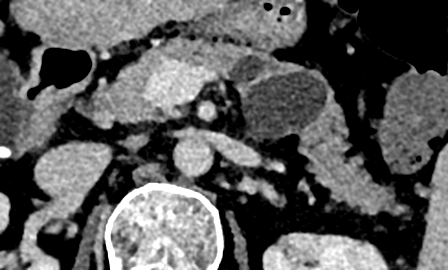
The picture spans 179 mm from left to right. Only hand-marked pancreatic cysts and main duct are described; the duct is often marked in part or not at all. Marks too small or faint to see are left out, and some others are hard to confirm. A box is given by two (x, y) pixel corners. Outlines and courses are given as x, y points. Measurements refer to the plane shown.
Portal venous phase CT of the upper abdomen, transverse slice, field of view limited to the pancreatic region, abdominal window (level 60, width 250 HU).
Findings: There are three pancreatic cysts in view. They are listed from left to right on the picture. The first measures about 3 mm. The second measures about 15 by 10 mm. The third is about 35 by 24 mm. The second and third lie within 3 mm of each other; together they span about 41 x 31 mm. The attenuation of the second is about 5 HU; the surrounding tissue measures about 60 HU. The third measures about 5 HU. The main duct crosses this plane, about 2 mm wide. Position of the first cyst: (196, 52). The edge of the second cyst runs through (248, 55) (254, 55) (263, 60) (263, 68) (252, 80) (247, 82) (237, 82) (230, 76) (229, 71) (239, 60). Outline of the third cyst: (299, 71) (307, 72) (324, 83) (326, 87) (326, 98) (322, 111) (314, 120) (300, 129) (289, 128) (282, 135) (276, 138) (264, 137) (259, 135) (251, 128) (242, 109) (242, 101) (247, 94) (248, 90) (254, 84) (272, 76) (286, 75). Main duct at (271, 66).
Summary: Three cystic lesions of the pancreas on this image. Main duct up to about 2 mm wide where seen.